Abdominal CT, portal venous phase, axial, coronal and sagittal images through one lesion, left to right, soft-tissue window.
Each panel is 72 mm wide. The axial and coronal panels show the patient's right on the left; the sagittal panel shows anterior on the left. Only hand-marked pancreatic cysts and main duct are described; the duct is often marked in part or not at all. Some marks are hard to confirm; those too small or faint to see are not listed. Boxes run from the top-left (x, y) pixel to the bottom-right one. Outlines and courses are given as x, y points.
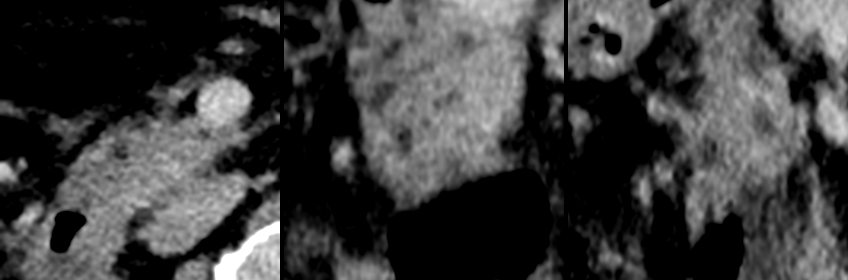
All three panels show a cystic lesion in the pancreas. On these planes it measures about 3 mm transverse, 4 mm anteroposterior and 7 mm craniocaudal. One further cystic lesion is also in view. The main duct can be seen on the coronal and sagittal panels, about 5 mm in caliber. The lesion lies about 11 mm from the main pancreatic duct. Cyst on the axial panel at (120, 152). Cyst on the coronal panel at (398, 127) to (410, 152). Position of the cyst on the sagittal panel: (703, 138) to (716, 165).